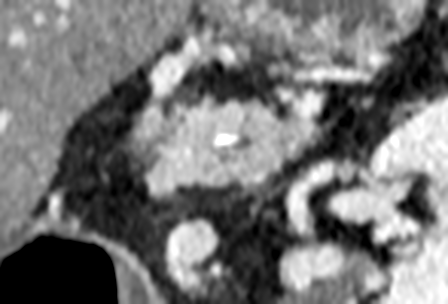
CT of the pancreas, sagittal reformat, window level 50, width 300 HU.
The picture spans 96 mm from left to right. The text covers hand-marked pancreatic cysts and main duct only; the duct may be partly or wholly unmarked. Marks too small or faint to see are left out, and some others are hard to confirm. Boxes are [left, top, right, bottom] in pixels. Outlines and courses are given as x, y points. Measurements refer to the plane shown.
On this image: No pancreatic cyst is seen on this plane. The main duct crosses this plane, about 3 mm in caliber. Position of the main duct: (244, 141).
Impression: Main duct up to about 3 mm wide where seen.